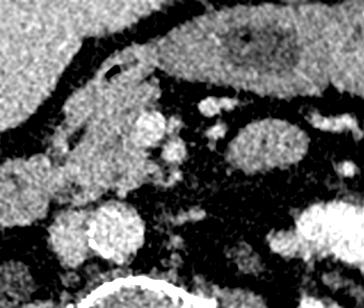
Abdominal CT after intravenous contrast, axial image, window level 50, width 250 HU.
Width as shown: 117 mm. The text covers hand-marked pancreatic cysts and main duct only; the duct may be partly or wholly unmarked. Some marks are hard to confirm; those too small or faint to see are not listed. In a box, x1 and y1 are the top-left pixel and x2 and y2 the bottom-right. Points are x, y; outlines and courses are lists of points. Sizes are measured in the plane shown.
The main duct crosses this plane, about 4 mm in caliber. Main duct at (116, 177).